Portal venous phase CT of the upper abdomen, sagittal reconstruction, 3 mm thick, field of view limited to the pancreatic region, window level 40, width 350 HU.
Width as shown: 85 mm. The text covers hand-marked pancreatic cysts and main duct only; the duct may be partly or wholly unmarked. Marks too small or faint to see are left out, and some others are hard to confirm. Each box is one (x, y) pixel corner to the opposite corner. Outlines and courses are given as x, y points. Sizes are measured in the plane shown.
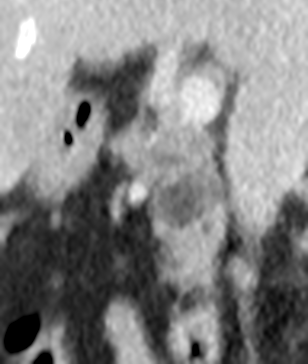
Description: There is a pancreatic cystic lesion, measuring about 14 by 13 mm on this plane. Its attenuation is about 15 HU; the surrounding tissue measures about 75 HU. The distance from it to the main pancreatic duct is about 3 mm. The main duct crosses this plane, about 3 mm wide. Outline of the cyst: 183,178 187,178 191,183 202,187 204,209 199,217 182,225 174,225 163,216 158,200 162,190. Position of the main duct: (161, 161).
IMPRESSION: Pancreatic cystic lesion. Main duct up to about 3 mm wide where seen.